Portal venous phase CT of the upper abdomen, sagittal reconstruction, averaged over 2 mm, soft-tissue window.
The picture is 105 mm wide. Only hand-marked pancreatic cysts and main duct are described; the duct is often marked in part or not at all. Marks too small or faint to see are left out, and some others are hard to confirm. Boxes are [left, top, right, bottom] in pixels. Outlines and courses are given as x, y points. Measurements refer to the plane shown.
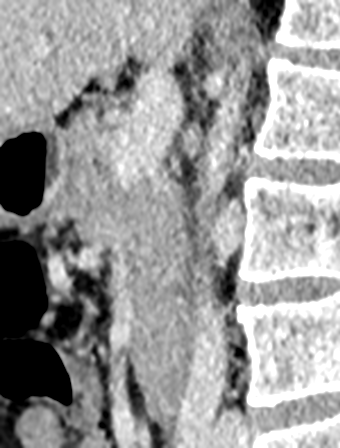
On this image: This plane does not pass through a cyst. The main duct can be followed for about 11 mm on this plane, about 3 mm in caliber. Course of the main duct: 95,161 109,183.
IMPRESSION: Main duct up to about 3 mm wide where seen.